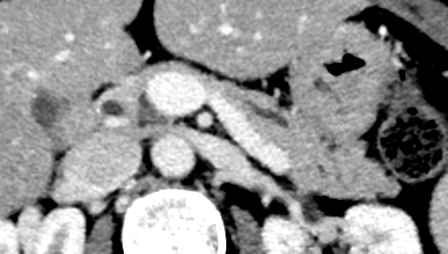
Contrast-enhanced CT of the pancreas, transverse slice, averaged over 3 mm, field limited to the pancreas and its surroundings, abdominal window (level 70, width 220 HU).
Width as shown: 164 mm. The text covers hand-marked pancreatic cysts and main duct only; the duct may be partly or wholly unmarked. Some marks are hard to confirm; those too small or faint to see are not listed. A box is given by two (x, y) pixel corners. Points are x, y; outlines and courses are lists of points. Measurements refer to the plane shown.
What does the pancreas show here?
This slice shows a cystic lesion in the pancreas, about 14 by 9 mm. It measures about 55 HU, against about 110 HU in the tissue around it. The main duct is cut in two separate segments on this slice, about 4 mm in diameter. Position of the cyst: (137, 93)-(166, 126). Course of the first duct segment: (252, 105) (272, 115) (285, 124). Second duct segment at (320, 167).